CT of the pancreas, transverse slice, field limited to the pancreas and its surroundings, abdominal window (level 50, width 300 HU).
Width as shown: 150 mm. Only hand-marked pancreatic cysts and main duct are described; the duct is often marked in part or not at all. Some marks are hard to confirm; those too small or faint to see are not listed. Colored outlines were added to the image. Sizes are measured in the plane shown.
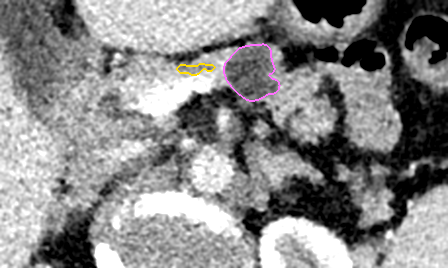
Findings: The structure outlined in pink is a cystic lesion of the pancreas. The structure outlined in yellow is the main pancreatic duct. A cystic lesion is seen in the pancreas; it measures about 20 x 18 mm here. Its attenuation is about 15 HU. The main duct can be followed for about 12 mm on this slice, about 3 mm in caliber.
Summary: Pancreatic cystic lesion. Main pancreatic duct up to about 3 mm in this view.